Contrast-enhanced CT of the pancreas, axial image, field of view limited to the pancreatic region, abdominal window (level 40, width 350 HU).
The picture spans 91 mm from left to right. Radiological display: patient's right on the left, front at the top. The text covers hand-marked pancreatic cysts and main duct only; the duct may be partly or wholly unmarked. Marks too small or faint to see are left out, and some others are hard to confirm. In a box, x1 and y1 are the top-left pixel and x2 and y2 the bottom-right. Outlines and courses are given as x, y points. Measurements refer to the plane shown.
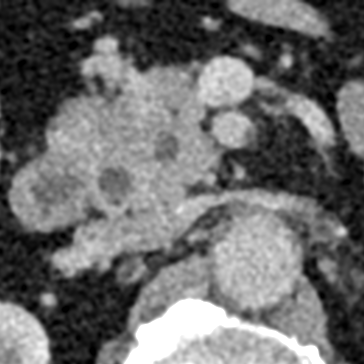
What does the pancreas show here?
Pancreatic cystic lesion, about 3 mm in this plane. Cyst: (174, 111).